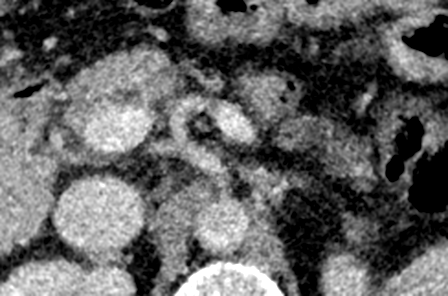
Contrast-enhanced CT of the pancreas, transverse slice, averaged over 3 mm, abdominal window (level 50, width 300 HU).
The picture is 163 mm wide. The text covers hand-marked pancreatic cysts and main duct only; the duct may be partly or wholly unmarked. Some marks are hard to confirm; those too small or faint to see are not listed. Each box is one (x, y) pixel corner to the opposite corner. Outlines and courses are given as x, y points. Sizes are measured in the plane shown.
- Cysts: A cystic lesion is seen in the pancreas; it measures about 5 mm here.
- Position: Position of the cyst: (289, 134).
- Impression: Pancreatic cystic lesion.